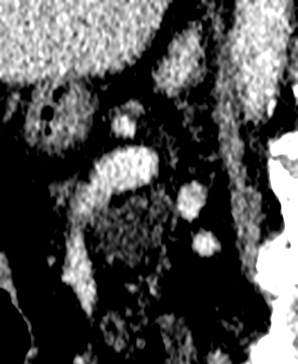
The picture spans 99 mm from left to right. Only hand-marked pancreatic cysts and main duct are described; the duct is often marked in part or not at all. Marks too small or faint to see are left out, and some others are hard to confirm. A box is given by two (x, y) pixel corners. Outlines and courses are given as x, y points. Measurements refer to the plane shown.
Portal venous CT of the pancreas, sagittal reformatted image, 2 mm thick, field of view limited to the pancreatic region, window level 70, width 220 HU.
There is a pancreatic cystic lesion, measuring about 26 by 18 mm on this plane. It measures about 0 HU. Outline of the cyst: (149, 201) (161, 203) (164, 213) (166, 228) (158, 245) (133, 264) (125, 264) (111, 256) (103, 254) (97, 246) (95, 229) (98, 223) (105, 219) (113, 219) (130, 207) (142, 207).